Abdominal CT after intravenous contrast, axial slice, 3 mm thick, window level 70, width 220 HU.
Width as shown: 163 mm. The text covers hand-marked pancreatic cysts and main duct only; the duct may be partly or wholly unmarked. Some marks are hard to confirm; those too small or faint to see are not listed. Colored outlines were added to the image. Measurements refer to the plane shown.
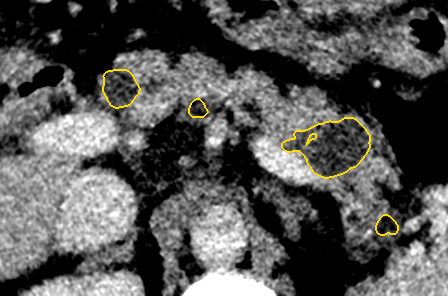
Description: The structures outlined in yellow are cystic lesions of the pancreas. There are four pancreatic cystic lesions in view. They are listed from left to right on the picture. The first is about 1.4 x 1.2 cm. The second is about 6 mm. The third is about 3.2 x 2.0 cm. The fourth is about 8 by 7 mm. The attenuation of the first is about 10 HU. The third measures about 5 HU.
Conclusion: Four cystic lesions of the pancreas on this image.